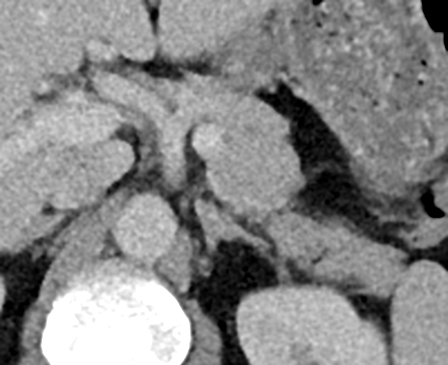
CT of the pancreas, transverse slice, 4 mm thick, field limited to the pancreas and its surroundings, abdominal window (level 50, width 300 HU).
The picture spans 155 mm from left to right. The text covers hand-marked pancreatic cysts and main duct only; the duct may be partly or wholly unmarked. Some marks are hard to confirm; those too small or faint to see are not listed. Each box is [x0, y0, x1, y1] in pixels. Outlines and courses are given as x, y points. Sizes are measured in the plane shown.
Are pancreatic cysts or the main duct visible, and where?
No pancreatic cyst is seen on this slice. The main duct crosses this plane, about 2 mm in caliber. Main duct at (252, 130).